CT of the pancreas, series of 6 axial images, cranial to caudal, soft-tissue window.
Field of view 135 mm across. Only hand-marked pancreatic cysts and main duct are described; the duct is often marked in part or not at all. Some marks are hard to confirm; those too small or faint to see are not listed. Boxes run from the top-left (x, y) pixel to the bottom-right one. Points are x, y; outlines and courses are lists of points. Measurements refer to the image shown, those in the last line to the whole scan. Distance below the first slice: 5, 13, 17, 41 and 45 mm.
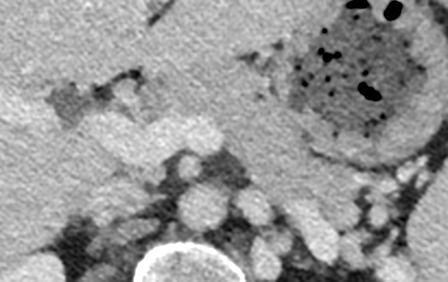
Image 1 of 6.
This slice shows a cyst in the pancreas, about 3 mm. Position of the cyst: (259, 96).
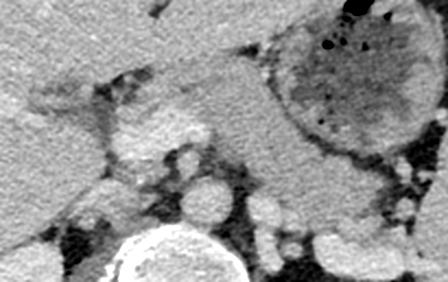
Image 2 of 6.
No pancreatic cyst is seen on this slice. The main duct is cut in three separate segments on this slice, 1 to 3 mm in caliber. First duct segment at (183, 89). Second duct segment: (219, 78). Course of the third duct segment: 271,148 274,155.
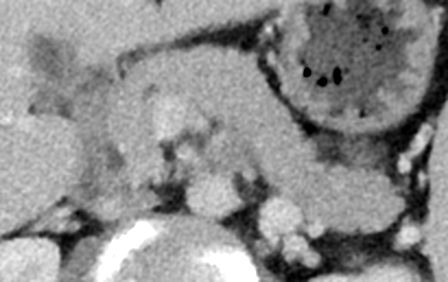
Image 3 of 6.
No pancreatic cyst is seen on this slice. The main pancreatic duct is cut across, about 3 mm in diameter. Position of the main duct: (152, 88).
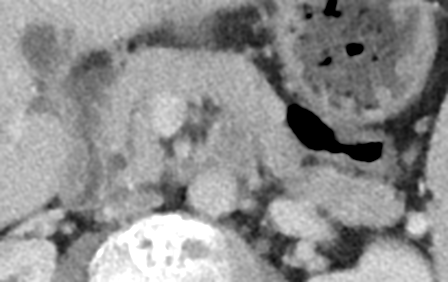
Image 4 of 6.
The main duct is cut in two separate segments on this slice, about 2 mm in caliber. Course of the first duct segment: 130,127 135,108. Position of the second duct segment: (129, 140).
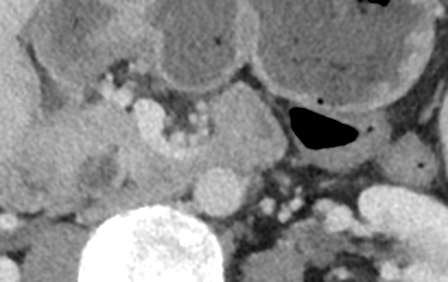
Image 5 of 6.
Pancreatic cyst, about 14 x 7 mm in this plane. Position of the cyst: (76, 157) to (117, 189).
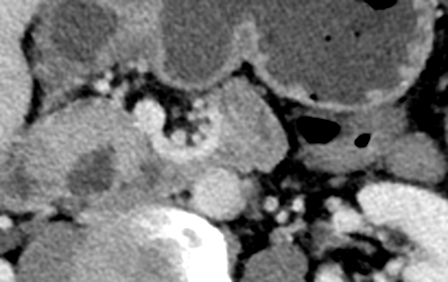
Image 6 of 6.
This slice shows a cyst in the pancreas, about 18 x 13 mm. It measures about 20 HU, against about 85 HU in the tissue around it. Cyst at (66, 147) to (114, 196).
Impression: Largest pancreatic cyst up to 24 mm. The main duct measures up to about 3 mm.